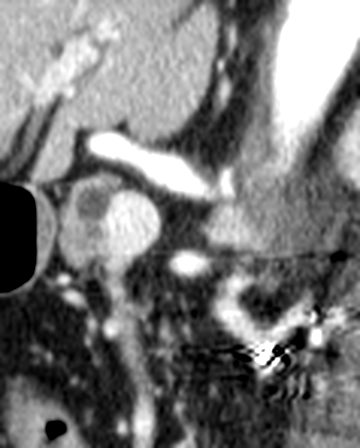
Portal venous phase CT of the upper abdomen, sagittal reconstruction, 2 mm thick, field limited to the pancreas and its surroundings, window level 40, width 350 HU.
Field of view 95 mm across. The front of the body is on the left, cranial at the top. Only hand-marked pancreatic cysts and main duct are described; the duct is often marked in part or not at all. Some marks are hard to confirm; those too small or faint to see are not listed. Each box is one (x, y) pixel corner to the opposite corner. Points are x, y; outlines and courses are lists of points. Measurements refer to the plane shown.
- Cysts: This plane shows a cystic lesion in the pancreas, about 13 x 8 mm.
- Measurements: It measures about 10 HU.
- Position: The edge of the cyst runs through 91,184 108,184 116,191 109,199 108,206 102,217 92,226 86,226 81,220 76,203 83,190.
- Impression: Pancreatic cystic lesion, up to 13 mm.